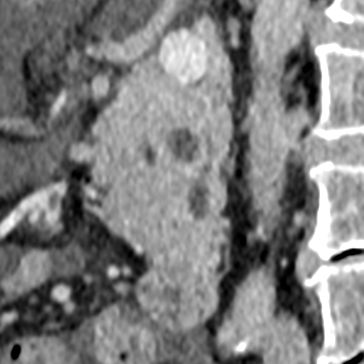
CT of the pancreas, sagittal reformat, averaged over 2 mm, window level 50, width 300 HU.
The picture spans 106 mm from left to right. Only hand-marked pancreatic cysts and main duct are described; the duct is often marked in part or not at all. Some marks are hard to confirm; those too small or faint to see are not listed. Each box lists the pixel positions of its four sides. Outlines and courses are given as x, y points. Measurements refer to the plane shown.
Pancreatic cyst, about 11 x 8 mm in this plane. It measures about 10 HU. The distance from it to the main pancreatic duct is about 4 mm. The main duct crosses this plane, about 3 mm wide. Position of the cyst: left=167, top=127, right=198, bottom=161. Main duct: (148, 148).